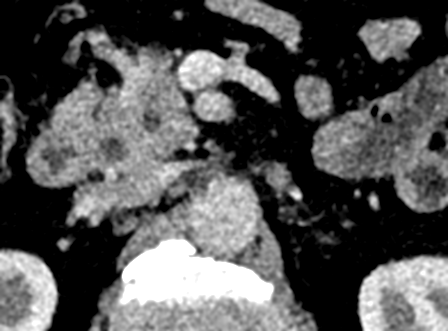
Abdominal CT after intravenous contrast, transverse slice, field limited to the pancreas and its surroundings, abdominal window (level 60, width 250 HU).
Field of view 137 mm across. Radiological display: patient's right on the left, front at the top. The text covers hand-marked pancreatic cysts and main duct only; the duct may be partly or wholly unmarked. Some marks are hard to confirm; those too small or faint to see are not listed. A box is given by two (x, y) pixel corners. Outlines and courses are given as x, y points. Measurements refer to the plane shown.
There is a pancreatic cystic lesion, measuring about 6 x 3 mm on this slice. Position of the cyst: (91, 101)-(102, 119).